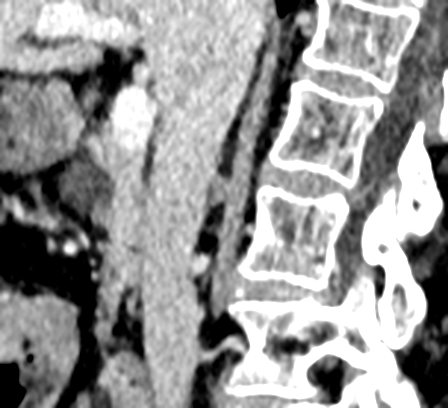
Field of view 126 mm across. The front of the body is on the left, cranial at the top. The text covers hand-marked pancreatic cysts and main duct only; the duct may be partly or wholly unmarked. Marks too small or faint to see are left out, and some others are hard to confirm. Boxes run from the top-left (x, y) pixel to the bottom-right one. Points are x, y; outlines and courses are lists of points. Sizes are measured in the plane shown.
Abdominal CT after intravenous contrast, sagittal reformatted image, field of view limited to the pancreatic region, abdominal window (level 50, width 250 HU).
A cyst is seen in the pancreas; it measures about 18 x 15 mm here. It measures about 15 HU. Position of the cyst: (59, 153) to (112, 215).